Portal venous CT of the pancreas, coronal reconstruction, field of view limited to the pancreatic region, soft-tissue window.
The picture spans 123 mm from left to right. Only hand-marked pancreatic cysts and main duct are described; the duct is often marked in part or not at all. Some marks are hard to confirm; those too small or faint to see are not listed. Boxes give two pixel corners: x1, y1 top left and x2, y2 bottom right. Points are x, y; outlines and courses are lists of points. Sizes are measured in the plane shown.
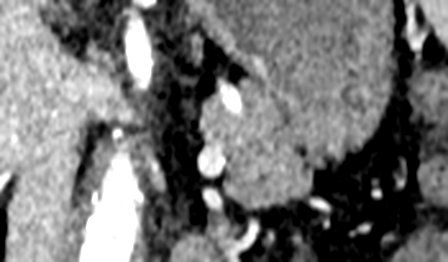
Description: A cystic lesion is seen in the pancreas; it measures about 3 mm here. Position of the cyst: (261, 178).
Summary: Cystic lesion in the pancreas.